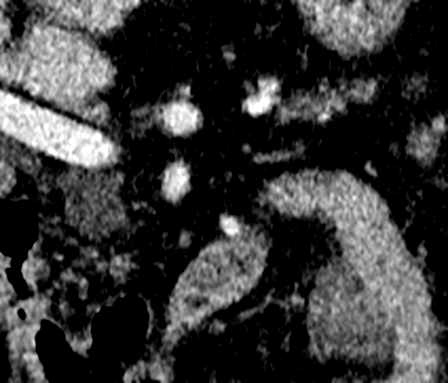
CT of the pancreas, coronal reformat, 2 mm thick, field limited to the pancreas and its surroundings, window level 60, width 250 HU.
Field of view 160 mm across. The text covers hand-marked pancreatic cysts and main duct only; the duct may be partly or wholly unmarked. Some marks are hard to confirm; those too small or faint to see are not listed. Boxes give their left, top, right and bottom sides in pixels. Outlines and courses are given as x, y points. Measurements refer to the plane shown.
There is a pancreatic cyst, measuring about 25 x 20 mm on this plane. Its attenuation is about 5 HU. The edge of the cyst runs through (68, 185) (80, 185) (87, 189) (92, 188) (102, 192) (110, 187) (114, 188) (119, 196) (122, 208) (119, 217) (124, 222) (124, 224) (106, 234) (81, 233) (80, 230) (68, 219) (67, 208) (71, 203) (72, 197) (72, 192) (67, 188).